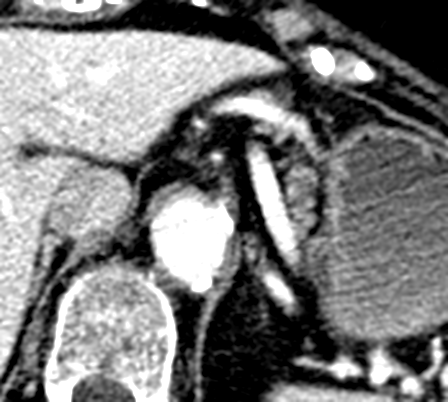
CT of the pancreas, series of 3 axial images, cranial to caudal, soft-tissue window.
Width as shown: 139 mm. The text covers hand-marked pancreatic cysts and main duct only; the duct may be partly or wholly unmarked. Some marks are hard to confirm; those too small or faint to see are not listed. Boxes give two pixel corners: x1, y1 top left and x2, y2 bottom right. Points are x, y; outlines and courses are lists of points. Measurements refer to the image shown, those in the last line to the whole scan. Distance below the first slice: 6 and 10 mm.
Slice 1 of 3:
A cyst is seen in the pancreas; it measures about 7 x 6 mm here. Cyst at x1=273 y1=83 x2=290 y2=103.
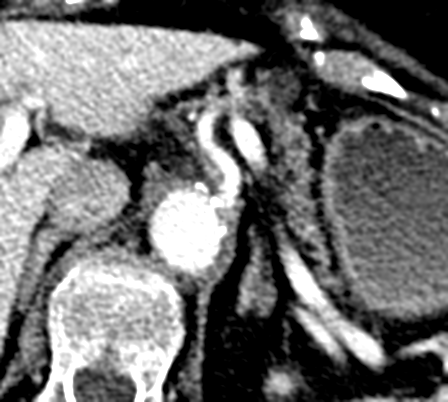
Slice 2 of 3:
A cyst is seen in the pancreas; it measures about 13 by 11 mm here. It measures about 5 HU. Cyst: x1=263 y1=69 x2=298 y2=109.
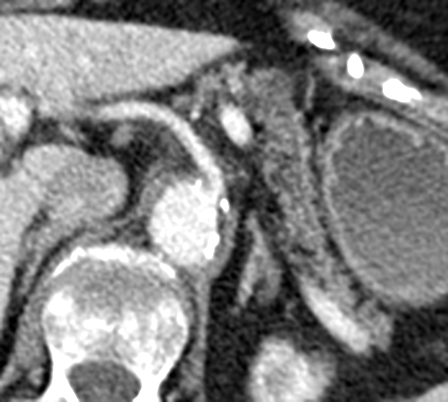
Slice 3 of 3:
A cyst is seen in the pancreas; it measures about 9 by 7 mm here. Position of the cyst: x1=264 y1=73 x2=292 y2=93.
Impression: Pancreatic cyst, up to 16 mm.